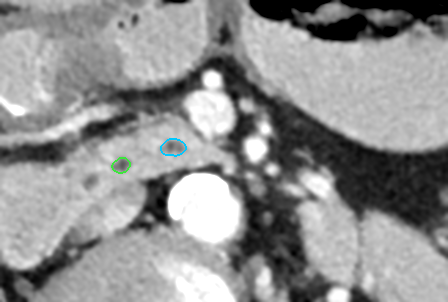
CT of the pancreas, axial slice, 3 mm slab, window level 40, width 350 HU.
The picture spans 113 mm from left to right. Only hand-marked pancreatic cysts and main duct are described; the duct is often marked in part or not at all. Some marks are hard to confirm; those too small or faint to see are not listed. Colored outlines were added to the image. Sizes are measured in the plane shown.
The blue outline marks a pancreatic cyst. The green outline marks the main pancreatic duct. This slice shows a cystic lesion in the pancreas, about 6 by 4 mm. The distance from it to the main pancreatic duct is about 9 mm. The main pancreatic duct is cut across, about 3 mm in caliber.